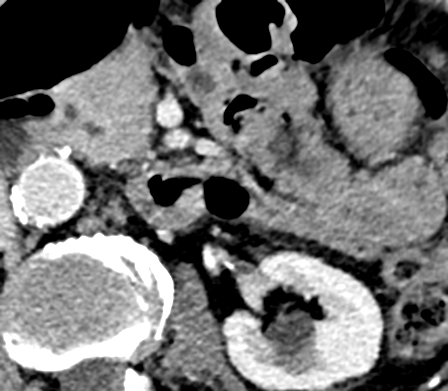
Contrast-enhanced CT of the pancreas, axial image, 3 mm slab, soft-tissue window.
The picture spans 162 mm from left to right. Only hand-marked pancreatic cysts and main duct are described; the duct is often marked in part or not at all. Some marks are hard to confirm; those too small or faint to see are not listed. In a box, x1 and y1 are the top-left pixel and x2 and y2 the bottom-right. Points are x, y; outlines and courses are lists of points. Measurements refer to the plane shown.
Findings: Pancreatic cyst, about 6 by 4 mm in this plane. The distance from it to the main pancreatic duct is about 4 mm. The main pancreatic duct is cut across, about 4 mm wide. Position of the cyst: x1=64 y1=104 x2=76 y2=119. Main duct: (93, 130).
Summary: Pancreatic cyst. Main duct up to about 4 mm wide where seen.